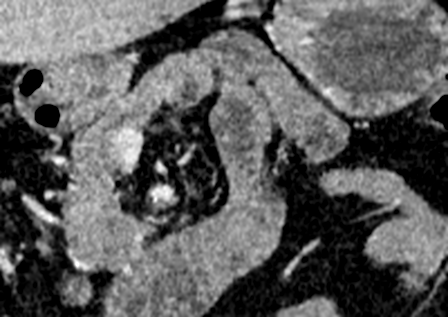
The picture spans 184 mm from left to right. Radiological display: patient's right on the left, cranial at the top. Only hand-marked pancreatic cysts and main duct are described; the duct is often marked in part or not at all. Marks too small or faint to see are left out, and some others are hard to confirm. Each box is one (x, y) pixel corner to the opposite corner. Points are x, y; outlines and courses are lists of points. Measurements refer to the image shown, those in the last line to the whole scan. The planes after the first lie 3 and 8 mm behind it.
Abdominal CT, portal venous phase, 3 coronal reformats from front to back, soft-tissue window.
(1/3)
This plane shows three cysts in the pancreas. They are listed from left to right, the upper first where one lies above another. The first is about 5 mm. The second is about 6 x 5 mm. The third is about 10 by 8 mm. The main duct can be followed for about 15 mm on this plane, about 3 mm in caliber. First cyst: (110, 225). Second cyst: (103, 245) to (114, 258). Position of the third cyst: (179, 80) to (198, 101). Course of the main duct: 106,128 131,115.
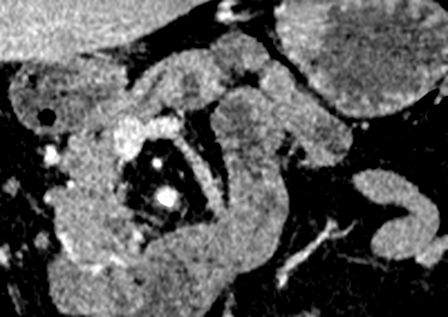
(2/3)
Three pancreatic cysts are seen on this plane. They are listed from left to right, the upper first where one lies above another. The first is about 7 x 4 mm. The second measures about 3 mm. The third is about 12 x 8 mm. The first comes within 1 mm of the main duct here. The main pancreatic duct meets this plane in three places, 2 to 5 mm in caliber. First cyst at (111, 221) to (123, 235). Second cyst at (111, 247). Third cyst at (179, 73) to (199, 100). First duct segment at (97, 131). Position of the second duct segment: (112, 223). Course of the third duct segment: 146,102 151,90 162,73.
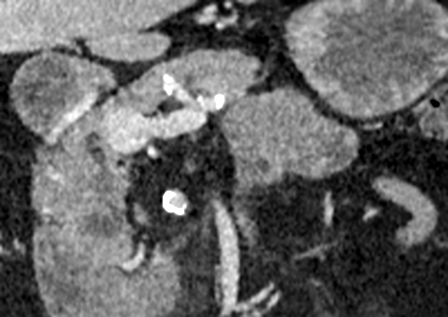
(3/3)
There are three pancreatic cysts in view. They are listed from left to right, the upper first where one lies above another. The first measures about 7 by 5 mm. The second measures about 1.7 x 1.1 cm. The third measures about 8 x 6 mm. The main duct can be followed for about 20 mm on this plane, about 5 mm in diameter. First cyst: (95, 180) to (109, 193). Second cyst: (81, 213) to (121, 239). Position of the third cyst: (183, 73) to (196, 90). The main duct runs through 91,137 98,157 103,169.
Impression: Four cystic lesions of the pancreas, the largest 24 mm. The main duct measures up to about 5 mm.